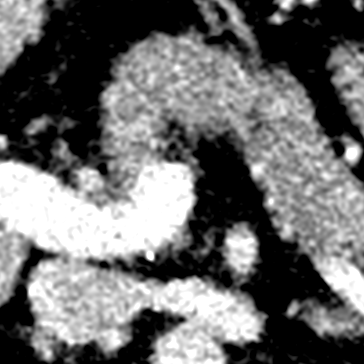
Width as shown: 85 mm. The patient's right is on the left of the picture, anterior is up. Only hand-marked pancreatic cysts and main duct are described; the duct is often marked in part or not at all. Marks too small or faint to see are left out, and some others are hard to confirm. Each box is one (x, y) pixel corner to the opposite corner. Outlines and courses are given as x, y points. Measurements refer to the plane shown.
Portal venous phase CT of the upper abdomen, transverse slice, 3 mm slab, field of view limited to the pancreatic region, window level 60, width 250 HU.
- Main duct: The main duct crosses this plane, about 3 mm wide.
- Position: Main duct at (308, 179).
- Impression: Main pancreatic duct up to about 3 mm in this view.